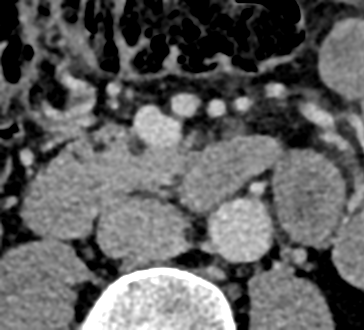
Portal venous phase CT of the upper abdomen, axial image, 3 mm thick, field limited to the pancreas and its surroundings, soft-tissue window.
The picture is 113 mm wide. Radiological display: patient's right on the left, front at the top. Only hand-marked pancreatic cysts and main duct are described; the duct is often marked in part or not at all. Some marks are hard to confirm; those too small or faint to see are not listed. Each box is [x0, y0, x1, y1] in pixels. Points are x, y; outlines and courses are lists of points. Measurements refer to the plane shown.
Pancreatic cystic lesion, about 6 mm in this plane. It comes within 1 mm of the main duct here. The main duct crosses this plane, about 2 mm in caliber. Position of the cyst: [128, 137, 144, 155]. Position of the main duct: (146, 146).